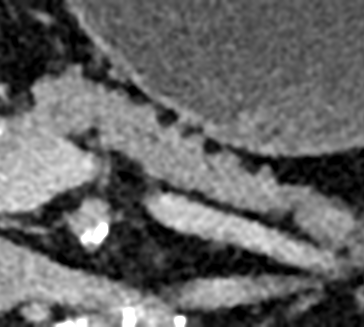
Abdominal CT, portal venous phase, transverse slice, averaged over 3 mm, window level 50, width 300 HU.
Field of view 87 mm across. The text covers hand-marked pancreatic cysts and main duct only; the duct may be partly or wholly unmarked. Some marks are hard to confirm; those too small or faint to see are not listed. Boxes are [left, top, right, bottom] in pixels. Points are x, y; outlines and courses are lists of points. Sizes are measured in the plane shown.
FINDINGS: The main duct crosses this plane, about 2 mm in diameter. Position of the main duct: (56, 109).
Summary: Main pancreatic duct up to about 2 mm in this view.